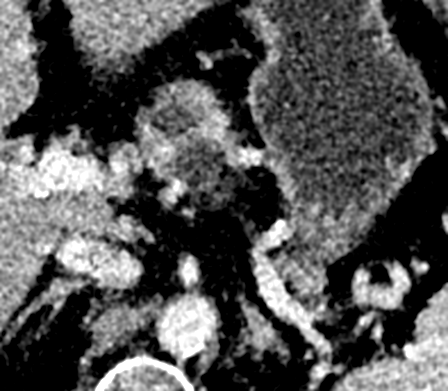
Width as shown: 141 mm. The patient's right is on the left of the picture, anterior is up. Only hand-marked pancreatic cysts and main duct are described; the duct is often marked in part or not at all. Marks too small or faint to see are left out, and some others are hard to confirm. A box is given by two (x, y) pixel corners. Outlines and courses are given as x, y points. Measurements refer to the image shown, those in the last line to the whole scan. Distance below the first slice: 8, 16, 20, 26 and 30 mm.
Portal venous CT of the pancreas, 6 axial slices from top to bottom, soft-tissue window.
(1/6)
A single pancreatic lesion appears as two separate cystic areas that join on other planes. They are listed from left to right on the picture. The first is about 1.4 x 1.1 cm. The second is about 1.4 x 1.2 cm. First part: (151, 102)-(196, 135). Second part: (173, 141)-(215, 180).
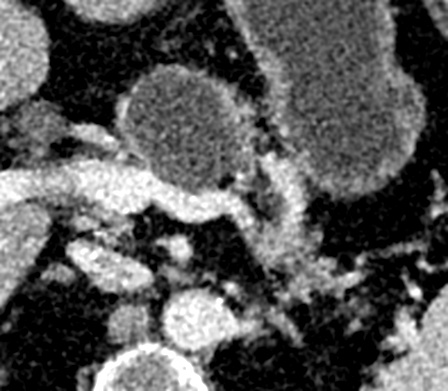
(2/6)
A cyst is seen in the pancreas; it measures about 40 x 30 mm here. Cyst at (126, 72)-(239, 192).
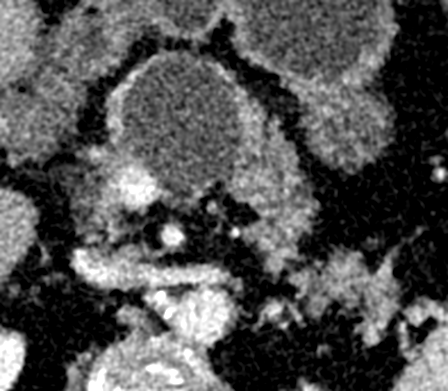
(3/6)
There is a pancreatic cyst, measuring about 43 x 38 mm on this slice. Cyst at (122, 57)-(243, 192).
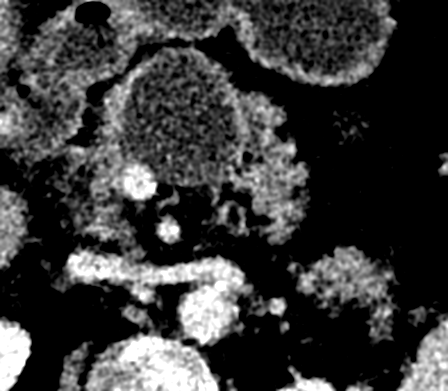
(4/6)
A cyst is seen in the pancreas; it measures about 42 by 38 mm here. It measures about 5 HU. Cyst at (119, 53)-(238, 184).
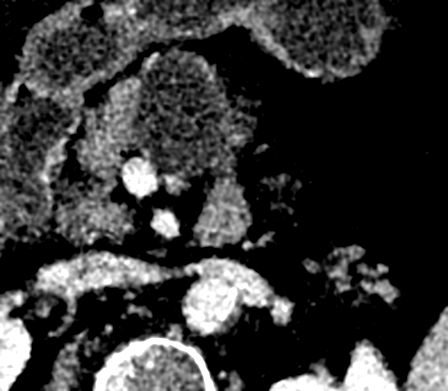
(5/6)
A cyst is seen in the pancreas; it measures about 4.0 x 2.9 cm here. Its attenuation is about 5 HU. Cyst at (130, 51)-(225, 176).
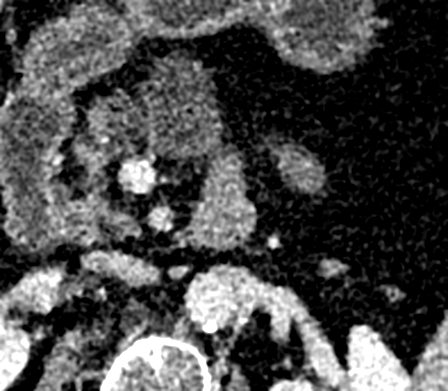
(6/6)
Pancreatic cyst, about 31 by 18 mm in this plane. Cyst: (150, 59)-(213, 156).
Summary: Pancreatic cyst, up to 52 mm.